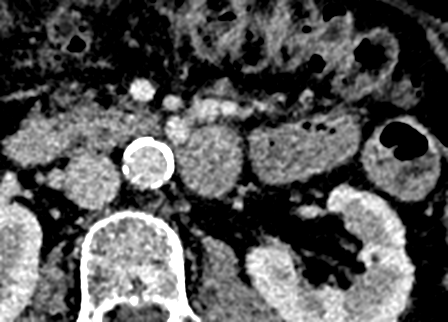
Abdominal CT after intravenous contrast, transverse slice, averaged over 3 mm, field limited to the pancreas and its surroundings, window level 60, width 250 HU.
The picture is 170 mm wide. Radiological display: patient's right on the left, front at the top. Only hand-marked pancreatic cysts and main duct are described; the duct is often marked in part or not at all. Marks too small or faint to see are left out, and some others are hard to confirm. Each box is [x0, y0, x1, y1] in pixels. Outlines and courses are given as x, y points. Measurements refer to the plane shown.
Description: No pancreatic cyst is seen on this slice. The main duct crosses this plane, about 5 mm in diameter. Main duct: (104, 133).
IMPRESSION: Main pancreatic duct up to about 5 mm in this view.